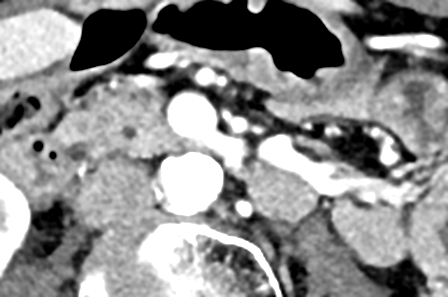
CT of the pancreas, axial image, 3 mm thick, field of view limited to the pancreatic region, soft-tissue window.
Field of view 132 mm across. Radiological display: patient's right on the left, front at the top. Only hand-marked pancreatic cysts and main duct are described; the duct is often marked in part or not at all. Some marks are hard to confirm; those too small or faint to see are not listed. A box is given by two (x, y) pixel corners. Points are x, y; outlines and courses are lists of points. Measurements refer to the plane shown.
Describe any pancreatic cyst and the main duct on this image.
No pancreatic cyst is seen on this slice. The main pancreatic duct is cut across, about 4 mm in diameter. Position of the main duct: (128, 133).